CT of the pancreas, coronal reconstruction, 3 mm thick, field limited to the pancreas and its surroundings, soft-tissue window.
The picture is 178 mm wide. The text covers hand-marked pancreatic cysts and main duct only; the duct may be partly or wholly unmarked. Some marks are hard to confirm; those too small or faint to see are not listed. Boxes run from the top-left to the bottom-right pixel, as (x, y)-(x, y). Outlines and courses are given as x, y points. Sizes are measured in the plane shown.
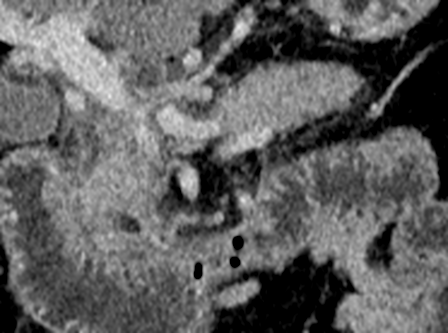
{"cysts": "Pancreatic cyst, about 9 by 6 mm in this plane.", "main duct": "The main duct crosses this plane, about 2 mm in diameter.", "position": "Cyst: (121, 213)-(138, 231). Main duct at (306, 78).", "impression": "9 mm cyst in the pancreas. Main pancreatic duct up to about 2 mm in this view."}